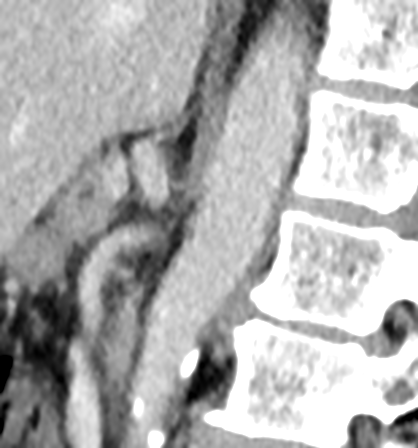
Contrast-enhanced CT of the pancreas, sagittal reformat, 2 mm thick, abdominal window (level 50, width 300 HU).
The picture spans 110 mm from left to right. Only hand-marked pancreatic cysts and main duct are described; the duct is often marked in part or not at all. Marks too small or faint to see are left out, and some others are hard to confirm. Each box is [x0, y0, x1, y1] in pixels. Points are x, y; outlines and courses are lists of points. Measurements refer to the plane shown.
No pancreatic cyst is seen on this plane. The main pancreatic duct is cut across, about 3 mm wide. Main duct: (88, 192).